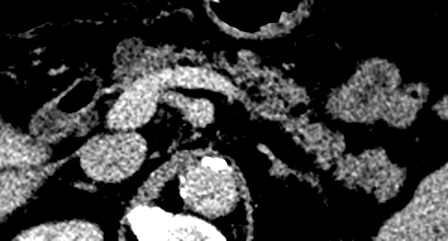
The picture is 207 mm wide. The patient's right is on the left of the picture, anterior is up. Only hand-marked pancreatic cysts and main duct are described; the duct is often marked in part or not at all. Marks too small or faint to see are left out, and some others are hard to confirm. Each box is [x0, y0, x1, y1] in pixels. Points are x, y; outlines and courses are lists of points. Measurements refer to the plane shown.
CT of the pancreas, axial image, 3 mm thick, field limited to the pancreas and its surroundings, soft-tissue window.
- Cysts: A cystic lesion is seen in the pancreas; it measures about 15 by 12 mm here.
- Measurements: It measures about 15 HU.
- Position: Outline of the cyst: 128,38 136,38 141,42 143,46 143,55 138,61 133,64 127,67 123,67 116,61 115,53 118,50 118,46 120,42.
- Impression: Pancreatic cystic lesion.